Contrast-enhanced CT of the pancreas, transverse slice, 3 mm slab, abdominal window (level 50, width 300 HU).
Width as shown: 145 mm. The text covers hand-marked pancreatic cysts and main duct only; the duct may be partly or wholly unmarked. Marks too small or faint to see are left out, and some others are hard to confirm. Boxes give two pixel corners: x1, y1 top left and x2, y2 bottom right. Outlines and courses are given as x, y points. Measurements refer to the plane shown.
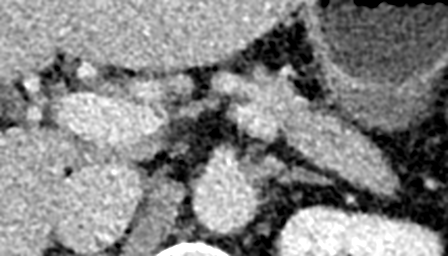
No pancreatic cyst is seen on this slice. The main pancreatic duct is cut across, about 2 mm wide. Main duct at (331, 135).